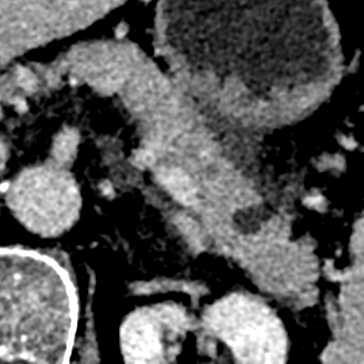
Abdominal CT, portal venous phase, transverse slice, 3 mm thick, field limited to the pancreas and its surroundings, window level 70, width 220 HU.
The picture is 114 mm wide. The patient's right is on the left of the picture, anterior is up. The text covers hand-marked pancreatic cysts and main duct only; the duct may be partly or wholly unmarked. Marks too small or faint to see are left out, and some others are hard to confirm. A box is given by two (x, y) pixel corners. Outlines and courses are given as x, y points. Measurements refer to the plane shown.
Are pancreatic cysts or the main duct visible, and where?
There is a pancreatic cystic lesion, measuring about 12 by 9 mm on this slice. It measures about 5 HU, against about 80 HU in the tissue around it. Cyst at (231, 205)-(268, 233).